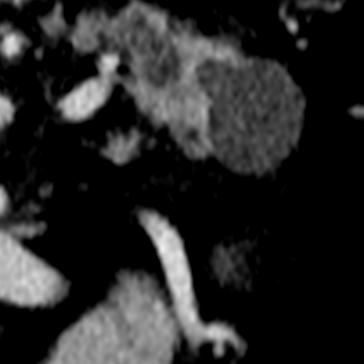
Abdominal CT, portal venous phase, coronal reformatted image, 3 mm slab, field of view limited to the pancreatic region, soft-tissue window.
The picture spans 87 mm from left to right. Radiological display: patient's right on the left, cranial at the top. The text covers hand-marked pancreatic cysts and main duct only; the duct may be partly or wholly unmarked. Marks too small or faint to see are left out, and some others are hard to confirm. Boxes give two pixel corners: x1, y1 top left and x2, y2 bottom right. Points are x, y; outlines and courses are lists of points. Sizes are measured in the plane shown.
This plane shows two cysts in the pancreas. From left to right on the picture: The first measures about 20 x 10 mm. The second measures about 3.2 x 2.4 cm. The attenuation of the first is about 5 HU. The second measures about -5 HU. Outline of the first cyst: 138,15 142,16 145,22 160,34 167,36 179,54 181,58 179,84 175,88 152,88 146,80 142,61 136,55 121,49 129,35 126,24. Outline of the second cyst: 205,61 223,65 246,64 263,67 272,74 282,76 290,81 291,89 297,97 304,115 305,127 297,147 277,164 267,177 261,179 239,171 229,170 214,152 207,133 209,121 207,97 199,85 195,72 196,68.